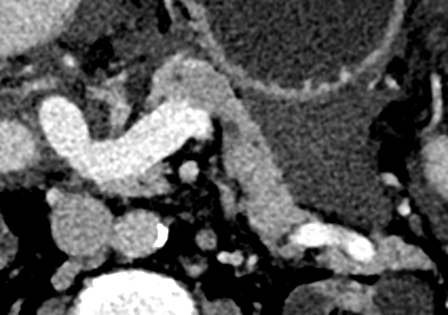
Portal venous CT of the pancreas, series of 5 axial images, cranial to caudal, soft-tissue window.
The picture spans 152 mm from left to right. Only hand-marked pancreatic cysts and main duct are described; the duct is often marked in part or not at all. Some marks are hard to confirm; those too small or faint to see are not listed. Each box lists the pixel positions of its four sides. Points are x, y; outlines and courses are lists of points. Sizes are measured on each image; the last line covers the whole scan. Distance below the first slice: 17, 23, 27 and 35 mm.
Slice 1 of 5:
A cystic lesion is seen in the pancreas; it measures about 6 x 4 mm here. The main duct is cut in two separate segments on this slice, about 3 mm in diameter. Cyst: left=226, top=123, right=237, bottom=140. Position of the first duct segment: (177, 77). Second duct segment at (254, 143).
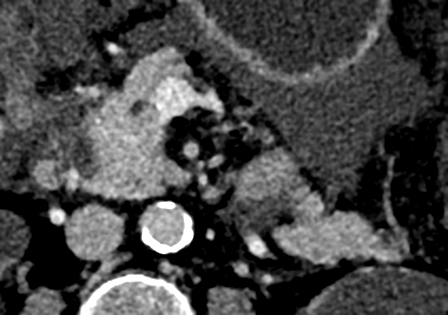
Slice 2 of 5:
No pancreatic cyst is seen on this slice. The main pancreatic duct is cut across, about 4 mm in caliber. Main duct at (136, 108).
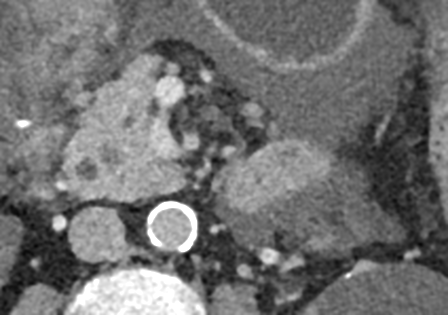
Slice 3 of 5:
A cystic lesion is seen in the pancreas; it measures about 8 x 7 mm here. The main pancreatic duct is cut across, about 4 mm in diameter. Position of the cyst: left=101, top=146, right=119, bottom=163. Position of the main duct: (128, 121).
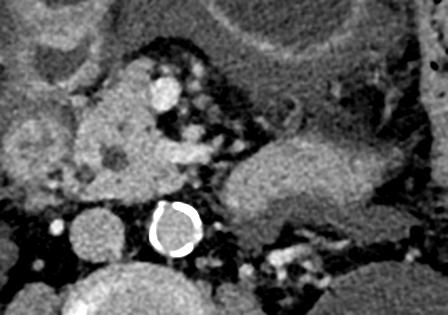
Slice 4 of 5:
Pancreatic cystic lesion, about 12 x 9 mm in this plane. Its attenuation is about 5 HU; the surrounding tissue measures about 90 HU. The main duct crosses this plane, about 4 mm in diameter. Cyst: left=100, top=145, right=128, bottom=171. Main duct: (122, 125).
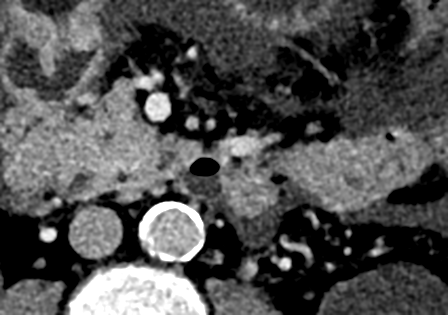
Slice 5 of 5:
The main pancreatic duct is cut across, about 3 mm wide. Position of the main duct: (107, 136).
IMPRESSION: Two cystic lesions of the pancreas, the largest 16 mm. The main duct measures up to about 4 mm.